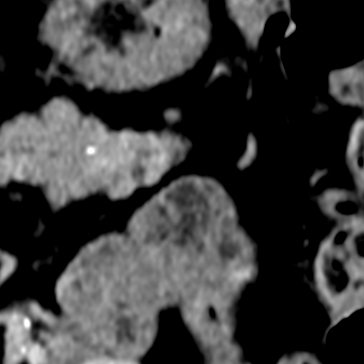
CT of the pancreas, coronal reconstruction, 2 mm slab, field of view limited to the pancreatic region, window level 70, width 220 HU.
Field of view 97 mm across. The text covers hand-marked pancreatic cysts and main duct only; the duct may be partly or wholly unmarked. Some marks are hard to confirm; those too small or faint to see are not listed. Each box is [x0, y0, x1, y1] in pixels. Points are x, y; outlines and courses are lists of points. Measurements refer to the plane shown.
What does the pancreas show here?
This plane shows a cystic lesion in the pancreas, about 4 mm. The main pancreatic duct is cut across, about 3 mm wide. Cyst: (137, 171). Main duct: (141, 153).